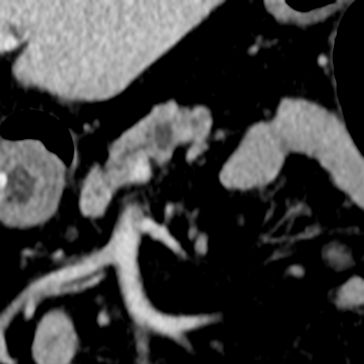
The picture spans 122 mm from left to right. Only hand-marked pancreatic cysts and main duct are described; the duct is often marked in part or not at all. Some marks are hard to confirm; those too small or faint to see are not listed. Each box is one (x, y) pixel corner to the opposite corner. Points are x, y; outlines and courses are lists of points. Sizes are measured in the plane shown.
Contrast-enhanced CT of the pancreas, coronal reformat, 2 mm slab, soft-tissue window.
- Cysts: This plane shows a cystic lesion in the pancreas, about 9 x 6 mm.
- Measurements: It measures about 5 HU, against about 65 HU in the tissue around it.
- Main duct: The main duct is cut in two separate segments on this plane, about 3 mm in diameter.
- Position: Cyst at (155, 122) to (172, 148). Course of the first duct segment: 119,162 146,144. Position of the second duct segment: (195, 123).
- Impression: Pancreatic cystic lesion. Main duct up to about 3 mm wide where seen.